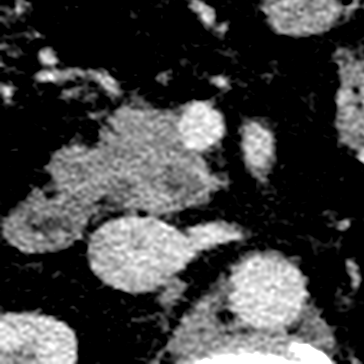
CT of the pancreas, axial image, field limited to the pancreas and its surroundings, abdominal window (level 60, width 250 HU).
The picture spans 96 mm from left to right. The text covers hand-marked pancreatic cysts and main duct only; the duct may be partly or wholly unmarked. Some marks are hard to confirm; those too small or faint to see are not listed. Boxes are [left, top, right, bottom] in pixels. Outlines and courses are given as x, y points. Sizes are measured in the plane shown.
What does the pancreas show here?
A cyst is seen in the pancreas; it measures about 12 x 7 mm here. Outline of the cyst: 171,164 197,176 203,185 202,189 190,195 168,190 163,183 162,173 166,166.